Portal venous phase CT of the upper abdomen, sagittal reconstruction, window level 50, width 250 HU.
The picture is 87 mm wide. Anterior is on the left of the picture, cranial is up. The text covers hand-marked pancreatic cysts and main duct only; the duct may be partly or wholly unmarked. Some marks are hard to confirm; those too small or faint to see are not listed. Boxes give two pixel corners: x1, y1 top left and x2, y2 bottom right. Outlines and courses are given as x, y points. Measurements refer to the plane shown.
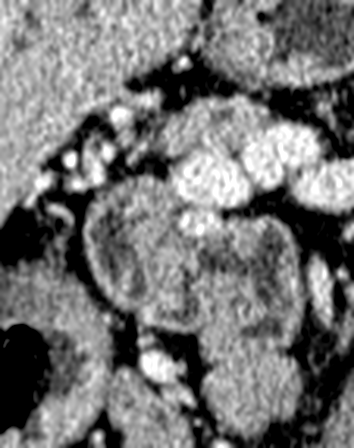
- Cysts: This plane does not pass through a cyst.
- Main duct: The main duct crosses this plane, about 3 mm wide.
- Position: Main duct: (221, 116).
- Impression: Main duct up to about 3 mm wide where seen.